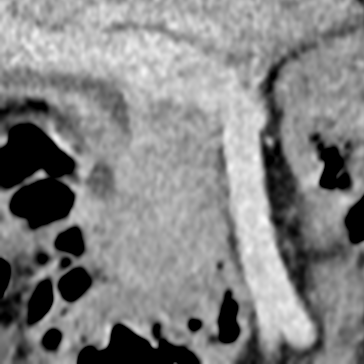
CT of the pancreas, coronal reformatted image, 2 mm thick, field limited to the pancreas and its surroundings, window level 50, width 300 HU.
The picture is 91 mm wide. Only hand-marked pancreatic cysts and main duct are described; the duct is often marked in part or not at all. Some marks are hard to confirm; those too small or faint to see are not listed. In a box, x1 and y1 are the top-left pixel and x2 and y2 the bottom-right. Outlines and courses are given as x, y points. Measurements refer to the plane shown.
This plane shows a cystic lesion in the pancreas, about 12 by 7 mm. Its attenuation is about 15 HU; the surrounding tissue measures about 85 HU. The main pancreatic duct is cut across, about 2 mm in diameter. Cyst at x1=86 y1=158 x2=114 y2=203. Main duct at (290, 4).